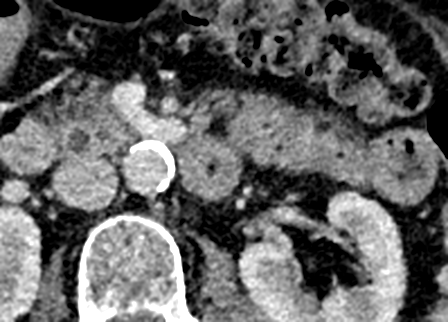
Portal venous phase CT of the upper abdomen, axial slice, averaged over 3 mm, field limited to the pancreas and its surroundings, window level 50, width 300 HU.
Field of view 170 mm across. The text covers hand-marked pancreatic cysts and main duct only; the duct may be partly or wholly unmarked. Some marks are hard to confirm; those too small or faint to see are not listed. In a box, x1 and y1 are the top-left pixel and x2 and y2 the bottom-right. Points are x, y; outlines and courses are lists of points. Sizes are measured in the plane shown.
This slice does not pass through a cyst. The main duct crosses this plane, about 5 mm wide. Main duct at (102, 134).